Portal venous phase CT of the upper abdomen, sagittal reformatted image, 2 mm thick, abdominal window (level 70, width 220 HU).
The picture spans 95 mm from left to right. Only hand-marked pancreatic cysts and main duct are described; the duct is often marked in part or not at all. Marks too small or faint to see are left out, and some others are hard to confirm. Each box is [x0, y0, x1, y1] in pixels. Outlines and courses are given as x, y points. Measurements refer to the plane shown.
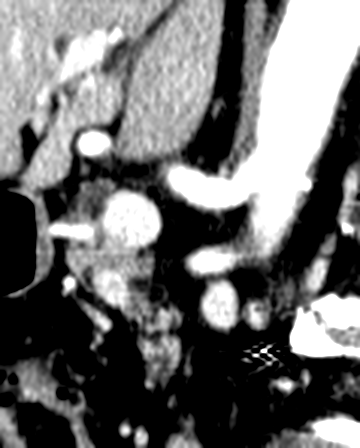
On this image: Pancreatic cyst, about 10 x 9 mm in this plane. It measures about 25 HU. Outline of the cyst: 89,183 106,186 113,191 106,199 102,211 95,220 91,220 82,212 79,206 79,200 86,185.
Impression: Pancreatic cyst.